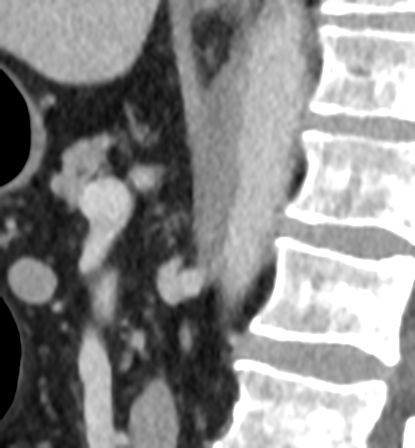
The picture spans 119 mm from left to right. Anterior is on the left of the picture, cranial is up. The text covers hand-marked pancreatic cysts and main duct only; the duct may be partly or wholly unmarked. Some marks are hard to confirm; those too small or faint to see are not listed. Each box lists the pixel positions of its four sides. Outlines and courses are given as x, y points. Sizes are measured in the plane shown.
Portal venous phase CT of the upper abdomen, sagittal reconstruction, averaged over 2 mm, soft-tissue window.
{"cysts": "No pancreatic cyst is seen on this plane.", "main duct": "The main duct crosses this plane, about 3 mm in diameter.", "position": "Main duct at (79, 171).", "impression": "Main duct up to about 3 mm wide where seen."}